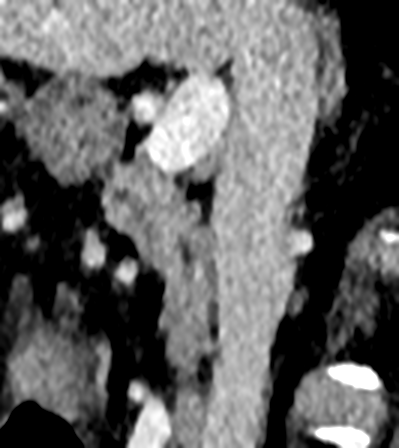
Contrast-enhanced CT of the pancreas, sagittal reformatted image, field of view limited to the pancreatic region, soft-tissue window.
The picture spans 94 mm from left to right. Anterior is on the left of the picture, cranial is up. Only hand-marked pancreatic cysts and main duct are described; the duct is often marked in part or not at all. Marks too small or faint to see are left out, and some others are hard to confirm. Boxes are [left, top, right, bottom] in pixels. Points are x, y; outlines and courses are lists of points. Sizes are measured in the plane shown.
This plane shows a cystic lesion in the pancreas, about 4 mm. The main pancreatic duct is cut across, about 3 mm in caliber. Cyst at (120, 195). Main duct at (187, 258).